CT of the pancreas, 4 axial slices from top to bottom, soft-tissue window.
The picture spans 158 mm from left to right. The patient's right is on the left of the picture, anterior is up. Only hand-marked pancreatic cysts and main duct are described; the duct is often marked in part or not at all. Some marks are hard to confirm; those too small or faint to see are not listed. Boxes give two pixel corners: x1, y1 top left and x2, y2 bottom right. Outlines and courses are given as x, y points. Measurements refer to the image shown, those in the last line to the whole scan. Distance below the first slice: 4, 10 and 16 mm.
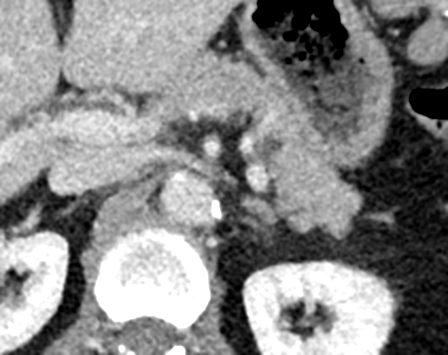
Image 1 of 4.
Pancreatic cystic lesion, about 9 by 7 mm in this plane. The main pancreatic duct is cut across, about 3 mm in caliber. Outline of the cyst: 267,136 273,136 277,138 281,141 282,146 275,153 264,158 260,156 258,152 258,145. Main duct at (224, 75).
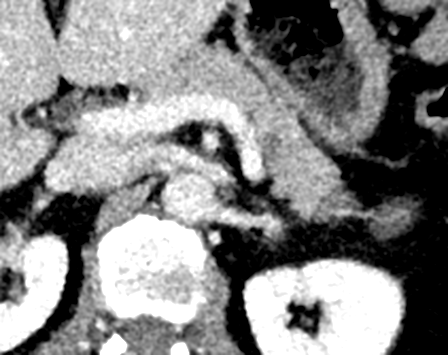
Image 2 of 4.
This slice shows a cystic lesion in the pancreas, about 6 by 5 mm. The main duct is cut in two separate segments on this slice, about 3 mm in caliber. Cyst at x1=265 y1=135 x2=280 y2=148. First duct segment: (187, 83). Second duct segment: (271, 97).
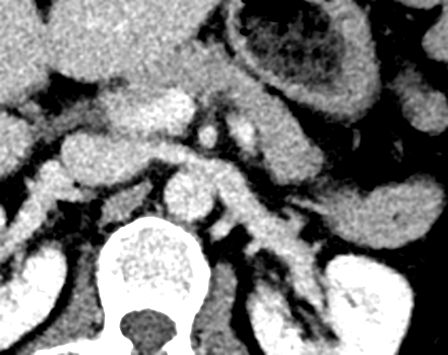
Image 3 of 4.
No pancreatic cyst is seen on this slice. The main duct crosses this plane, about 3 mm wide. Position of the main duct: (167, 85).
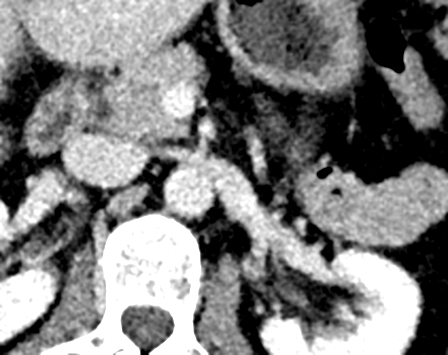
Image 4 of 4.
This slice does not pass through a cyst. The main pancreatic duct is cut across, about 2 mm in diameter. Position of the main duct: (144, 87).
IMPRESSION: One cystic lesion in the pancreas, 12 mm. Main pancreatic duct up to about 3 mm.